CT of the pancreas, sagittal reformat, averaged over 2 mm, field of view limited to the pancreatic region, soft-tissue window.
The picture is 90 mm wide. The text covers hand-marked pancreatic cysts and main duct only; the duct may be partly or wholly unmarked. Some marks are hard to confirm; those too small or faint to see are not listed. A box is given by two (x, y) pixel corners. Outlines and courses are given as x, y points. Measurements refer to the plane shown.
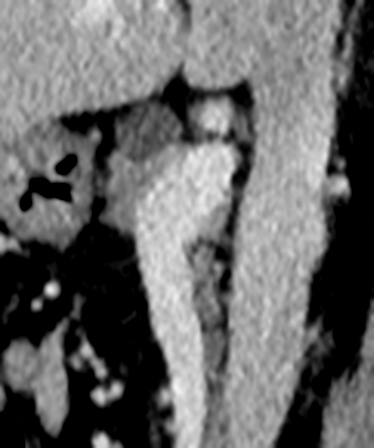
On this image: This plane shows a cyst in the pancreas, about 17 x 14 mm. It measures about 15 HU. Outline of the cyst: (147, 99) (164, 101) (177, 116) (178, 124) (170, 141) (139, 166) (129, 158) (117, 136) (118, 122) (137, 103).
Conclusion: Pancreatic cyst, up to 17 mm.